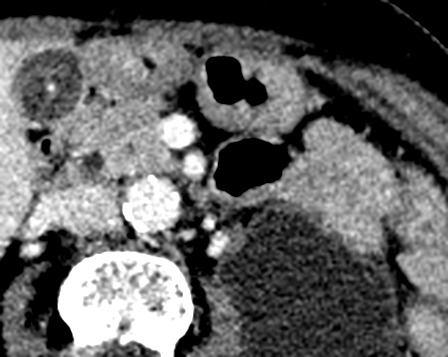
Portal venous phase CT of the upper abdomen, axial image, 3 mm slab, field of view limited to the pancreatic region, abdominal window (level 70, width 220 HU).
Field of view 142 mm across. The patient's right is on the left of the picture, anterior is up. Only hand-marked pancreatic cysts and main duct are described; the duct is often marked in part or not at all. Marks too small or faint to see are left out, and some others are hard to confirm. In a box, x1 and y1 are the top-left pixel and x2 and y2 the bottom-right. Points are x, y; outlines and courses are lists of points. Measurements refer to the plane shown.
This slice does not pass through a cyst. The main pancreatic duct is cut across, about 3 mm wide. Position of the main duct: (129, 148).